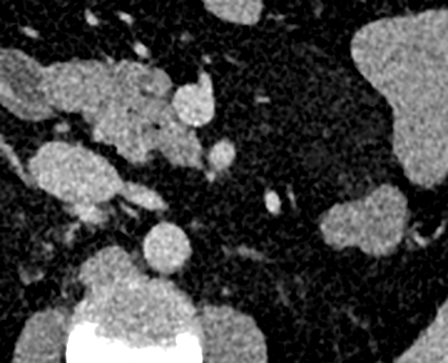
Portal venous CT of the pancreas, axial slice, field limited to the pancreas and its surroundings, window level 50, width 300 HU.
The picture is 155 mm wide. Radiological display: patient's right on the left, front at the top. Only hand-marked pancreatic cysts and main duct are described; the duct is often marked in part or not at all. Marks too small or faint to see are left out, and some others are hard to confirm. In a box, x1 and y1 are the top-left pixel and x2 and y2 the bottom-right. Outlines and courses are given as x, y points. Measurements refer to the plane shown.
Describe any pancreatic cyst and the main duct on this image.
Pancreatic cyst, about 5 mm in this plane. Position of the cyst: (101, 104).